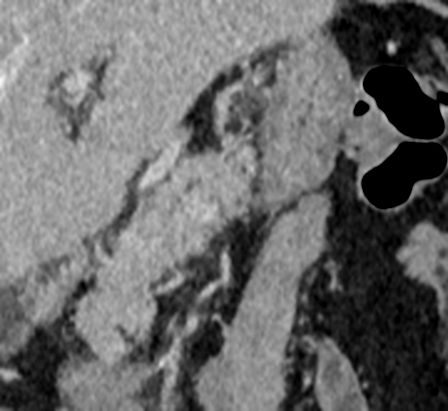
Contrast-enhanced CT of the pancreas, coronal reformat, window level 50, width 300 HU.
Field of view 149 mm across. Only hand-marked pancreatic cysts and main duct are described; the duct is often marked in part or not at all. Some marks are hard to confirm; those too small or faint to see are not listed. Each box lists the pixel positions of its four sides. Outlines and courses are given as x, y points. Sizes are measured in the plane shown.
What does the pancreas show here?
The main pancreatic duct meets this plane in two places, about 2 mm in diameter. Position of the first duct segment: (178, 201). Course of the second duct segment: (187, 190) (199, 181).